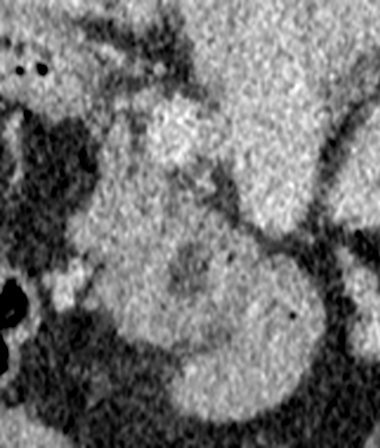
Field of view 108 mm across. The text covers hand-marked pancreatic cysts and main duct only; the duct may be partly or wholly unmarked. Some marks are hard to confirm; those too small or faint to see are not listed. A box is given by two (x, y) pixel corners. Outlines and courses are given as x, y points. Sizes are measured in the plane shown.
Contrast-enhanced CT of the pancreas, sagittal reformat, field of view limited to the pancreatic region, window level 40, width 350 HU.
- Cysts: One pancreatic cystic lesion appears as two separate parts on this plane. From left to right on the picture: The first measures about 18 x 12 mm. The second measures about 6 x 3 mm.
- Position: First part: (162, 241)-(209, 304). Second part: (204, 339)-(222, 347).
- Impression: Cystic lesion in the pancreas.